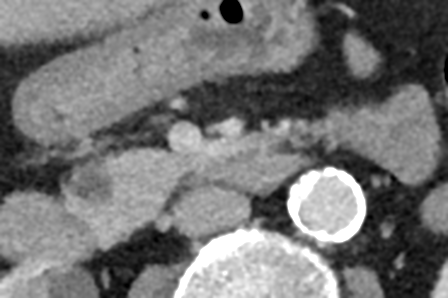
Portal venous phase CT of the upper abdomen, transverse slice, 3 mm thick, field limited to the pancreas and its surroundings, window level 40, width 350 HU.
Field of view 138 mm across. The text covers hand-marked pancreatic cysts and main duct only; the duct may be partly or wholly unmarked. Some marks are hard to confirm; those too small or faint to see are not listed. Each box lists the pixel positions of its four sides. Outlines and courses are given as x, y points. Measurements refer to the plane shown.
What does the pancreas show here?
This slice shows a cyst in the pancreas, about 1.4 x 1.0 cm. Cyst at left=68, top=167, right=110, bottom=198.